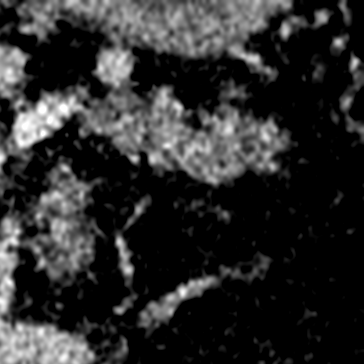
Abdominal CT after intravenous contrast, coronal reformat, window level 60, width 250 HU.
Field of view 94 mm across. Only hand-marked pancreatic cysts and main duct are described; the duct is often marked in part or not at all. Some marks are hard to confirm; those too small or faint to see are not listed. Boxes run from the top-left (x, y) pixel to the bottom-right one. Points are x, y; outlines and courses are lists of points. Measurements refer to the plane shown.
There is a pancreatic cystic lesion, measuring about 6 x 4 mm on this plane. Position of the cyst: (222, 82) to (243, 97).